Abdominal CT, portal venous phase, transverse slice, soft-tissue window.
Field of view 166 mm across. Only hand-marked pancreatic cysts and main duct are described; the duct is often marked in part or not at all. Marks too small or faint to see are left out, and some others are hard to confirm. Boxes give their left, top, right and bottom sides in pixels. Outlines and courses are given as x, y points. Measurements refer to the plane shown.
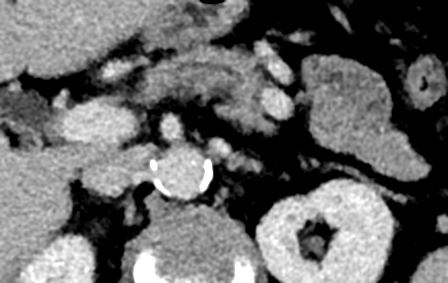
The main pancreatic duct runs in this plane for about 25 mm, about 3 mm wide. The main duct runs through (181, 67) (205, 64) (221, 67) (240, 80).